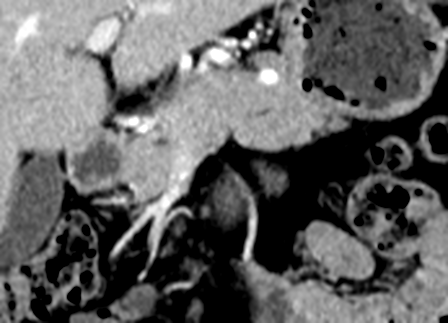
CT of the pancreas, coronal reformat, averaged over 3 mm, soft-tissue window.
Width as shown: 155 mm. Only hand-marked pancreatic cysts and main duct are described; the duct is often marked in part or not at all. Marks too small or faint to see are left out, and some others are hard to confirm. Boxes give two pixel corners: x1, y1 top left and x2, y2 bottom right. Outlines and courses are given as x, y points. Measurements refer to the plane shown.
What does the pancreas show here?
The main duct is cut in two separate segments on this plane, about 3 mm in caliber. Position of the first duct segment: (160, 141). Second duct segment at (265, 111).